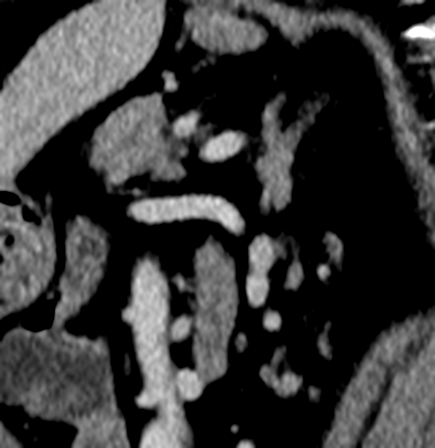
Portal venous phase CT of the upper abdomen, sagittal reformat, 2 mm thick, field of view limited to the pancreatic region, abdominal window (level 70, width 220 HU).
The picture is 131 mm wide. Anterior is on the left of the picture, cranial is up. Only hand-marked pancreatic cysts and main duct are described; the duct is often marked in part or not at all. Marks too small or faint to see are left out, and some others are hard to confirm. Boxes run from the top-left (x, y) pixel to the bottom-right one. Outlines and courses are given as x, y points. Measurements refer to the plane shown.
- Cysts: This plane does not pass through a cyst.
- Main duct: The main pancreatic duct is cut across, about 3 mm in diameter.
- Position: Main duct at (132, 142).
- Impression: Main pancreatic duct up to about 3 mm in this view.